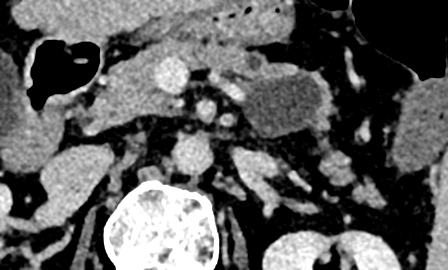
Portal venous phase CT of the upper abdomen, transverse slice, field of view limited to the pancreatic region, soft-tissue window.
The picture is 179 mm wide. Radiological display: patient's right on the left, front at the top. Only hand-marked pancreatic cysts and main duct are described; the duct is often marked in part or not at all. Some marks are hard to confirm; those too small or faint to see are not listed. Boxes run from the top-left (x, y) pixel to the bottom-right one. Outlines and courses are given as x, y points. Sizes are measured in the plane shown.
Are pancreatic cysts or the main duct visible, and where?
There are two pancreatic cysts in view. From left to right on the picture: The first measures about 6 mm. The second is about 33 x 24 mm. The second measures about 5 HU. First cyst: (246, 55) to (260, 69). Outline of the second cyst: 295,74 309,76 321,88 322,92 320,97 320,105 313,116 301,126 291,131 286,131 274,137 263,135 246,118 242,108 242,103 251,85 260,80 272,80.